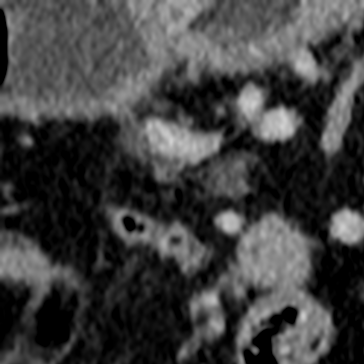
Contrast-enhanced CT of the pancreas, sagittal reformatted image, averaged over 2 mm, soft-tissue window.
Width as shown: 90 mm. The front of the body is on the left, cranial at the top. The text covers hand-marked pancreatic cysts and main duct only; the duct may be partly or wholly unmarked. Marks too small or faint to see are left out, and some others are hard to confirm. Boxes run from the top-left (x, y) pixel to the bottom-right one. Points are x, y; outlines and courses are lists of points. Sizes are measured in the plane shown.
One pancreatic cystic lesion appears as two separate parts on this plane. From left to right on the picture: The first is about 4 mm. The second is about 5 mm. First part at (228, 185). Position of the second part: (234, 154) to (253, 163).